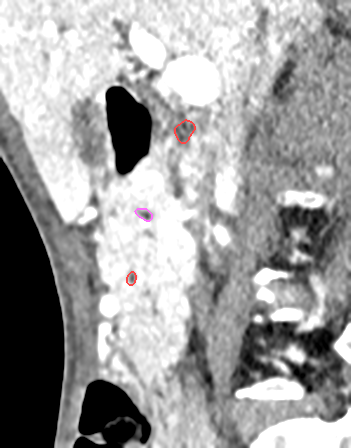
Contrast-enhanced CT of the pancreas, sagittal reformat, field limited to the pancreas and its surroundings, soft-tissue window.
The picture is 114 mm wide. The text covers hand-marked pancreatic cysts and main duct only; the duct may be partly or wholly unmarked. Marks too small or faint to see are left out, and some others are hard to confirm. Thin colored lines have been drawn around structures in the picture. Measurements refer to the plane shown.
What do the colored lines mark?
The red outlines mark pancreatic cysts. The pink outline marks the main pancreatic duct. Two pancreatic cysts are seen on this plane. From left to right on the picture: The first measures about 4 mm. The second measures about 7 x 5 mm. The main pancreatic duct is cut across, about 2 mm wide.